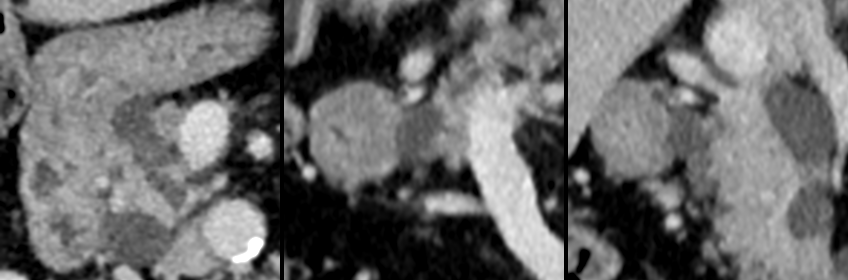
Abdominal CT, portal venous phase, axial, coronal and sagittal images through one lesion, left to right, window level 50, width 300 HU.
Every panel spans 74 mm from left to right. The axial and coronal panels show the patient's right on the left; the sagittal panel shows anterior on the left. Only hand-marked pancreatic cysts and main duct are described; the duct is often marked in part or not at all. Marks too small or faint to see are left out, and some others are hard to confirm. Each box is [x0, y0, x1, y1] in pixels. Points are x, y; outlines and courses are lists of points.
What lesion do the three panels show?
Pancreatic cystic lesion, seen in three planes. On these planes it measures about 13 mm transverse, 14 mm anteroposterior and 25 mm craniocaudal. It measures about 10 HU. The main pancreatic duct is visible on the axial and coronal panels, 4 to 7 mm in caliber. The lesion lies less than 1 mm from the main pancreatic duct. Position of the cyst on the axial panel: [110, 95, 156, 142]. Position of the cyst on the coronal panel: [395, 104, 442, 163]. Outline of the cyst on the sagittal panel: 675,106 685,107 693,111 701,123 702,130 711,136 709,152 713,162 710,173 718,185 703,198 696,196 694,193 695,176 685,158 675,152 665,140 669,125 667,109.